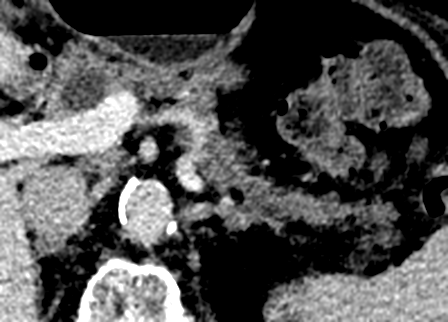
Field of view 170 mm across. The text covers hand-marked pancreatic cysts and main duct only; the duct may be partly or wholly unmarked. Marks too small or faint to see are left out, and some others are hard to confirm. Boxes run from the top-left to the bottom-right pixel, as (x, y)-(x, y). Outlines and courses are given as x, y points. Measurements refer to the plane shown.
CT of the pancreas, transverse slice, 3 mm thick, field limited to the pancreas and its surroundings, abdominal window (level 70, width 220 HU).
- Cysts: Pancreatic cyst, about 21 by 16 mm in this plane.
- Measurements: Its attenuation is about 30 HU; the surrounding tissue measures about 85 HU.
- Position: Cyst: (60, 66)-(109, 112).
- Impression: Pancreatic cyst.